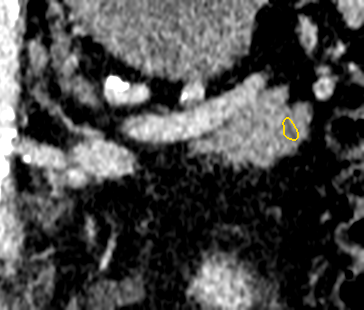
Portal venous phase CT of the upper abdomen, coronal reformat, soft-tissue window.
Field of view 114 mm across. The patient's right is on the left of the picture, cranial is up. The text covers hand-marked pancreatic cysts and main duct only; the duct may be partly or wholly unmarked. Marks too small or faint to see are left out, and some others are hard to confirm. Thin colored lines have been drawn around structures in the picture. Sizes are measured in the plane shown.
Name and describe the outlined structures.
The structure outlined in yellow is a cystic lesion of the pancreas. A cystic lesion is seen in the pancreas; it measures about 7 x 4 mm here.